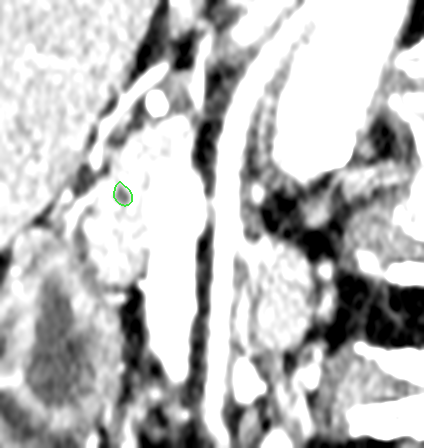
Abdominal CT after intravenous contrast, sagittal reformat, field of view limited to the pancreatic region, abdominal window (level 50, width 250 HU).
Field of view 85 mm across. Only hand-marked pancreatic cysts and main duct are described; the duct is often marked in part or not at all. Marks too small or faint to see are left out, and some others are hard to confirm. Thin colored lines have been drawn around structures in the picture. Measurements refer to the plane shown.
Findings: The green outline marks the main pancreatic duct. No pancreatic cyst is seen on this plane. The main pancreatic duct is cut across, about 3 mm in diameter.
Conclusion: Main duct up to about 3 mm wide where seen.